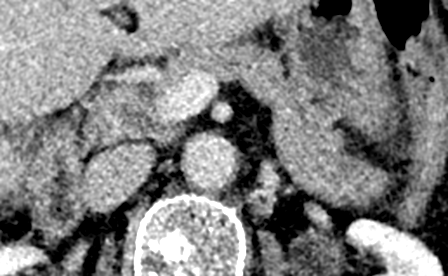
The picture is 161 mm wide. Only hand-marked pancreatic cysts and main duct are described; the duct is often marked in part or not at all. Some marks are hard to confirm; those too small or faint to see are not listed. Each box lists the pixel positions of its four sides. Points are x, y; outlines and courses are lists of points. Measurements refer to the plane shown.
Contrast-enhanced CT of the pancreas, axial image, 3 mm thick, field limited to the pancreas and its surroundings, soft-tissue window.
On this image: There is a pancreatic cyst, measuring about 7 x 5 mm on this slice. The main duct is cut in three separate segments on this slice, about 2 mm wide. Cyst at left=138, top=82, right=152, bottom=99. First duct segment: (231, 64). Second duct segment: (272, 80). Third duct segment: (301, 109).
Conclusion: Cyst in the pancreas. Main pancreatic duct up to about 2 mm in this view.